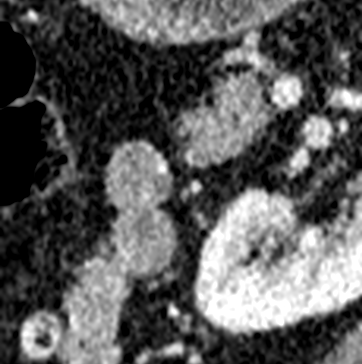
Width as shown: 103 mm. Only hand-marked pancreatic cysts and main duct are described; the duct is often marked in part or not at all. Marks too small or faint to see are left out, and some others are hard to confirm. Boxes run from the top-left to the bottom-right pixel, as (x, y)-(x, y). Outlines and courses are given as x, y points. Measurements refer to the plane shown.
Portal venous CT of the pancreas, sagittal reformatted image, soft-tissue window.
A cyst is seen in the pancreas; it measures about 6 x 2 mm here. Cyst: (233, 113)-(239, 131).